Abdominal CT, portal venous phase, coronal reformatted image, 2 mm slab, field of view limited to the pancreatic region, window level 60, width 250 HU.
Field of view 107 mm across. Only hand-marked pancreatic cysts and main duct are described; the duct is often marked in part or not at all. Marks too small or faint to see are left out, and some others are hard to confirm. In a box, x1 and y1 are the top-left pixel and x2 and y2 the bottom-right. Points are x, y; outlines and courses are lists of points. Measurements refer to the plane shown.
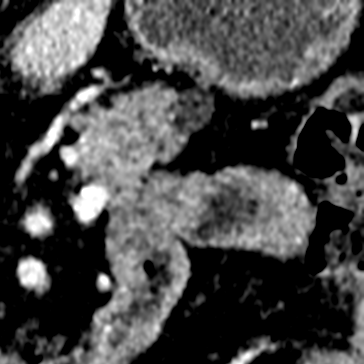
- Cysts: A cyst is seen in the pancreas; it measures about 15 x 11 mm here.
- Measurements: Its attenuation is about 0 HU.
- Main duct: The main duct crosses this plane, about 2 mm in caliber.
- Position: Cyst: x1=174 y1=86 x2=214 y2=131. Position of the main duct: (121, 152).
- Impression: 15 mm cyst in the pancreas. Main duct up to about 2 mm wide where seen.